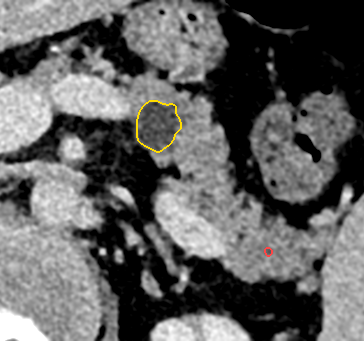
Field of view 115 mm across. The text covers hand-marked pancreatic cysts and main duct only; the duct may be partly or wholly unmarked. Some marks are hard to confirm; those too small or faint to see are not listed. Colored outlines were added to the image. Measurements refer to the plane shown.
Portal venous phase CT of the upper abdomen, transverse slice, window level 50, width 250 HU.
The yellow outline marks a pancreatic cyst. The red outline marks the main pancreatic duct. There is a pancreatic cyst, measuring about 16 by 14 mm on this slice.